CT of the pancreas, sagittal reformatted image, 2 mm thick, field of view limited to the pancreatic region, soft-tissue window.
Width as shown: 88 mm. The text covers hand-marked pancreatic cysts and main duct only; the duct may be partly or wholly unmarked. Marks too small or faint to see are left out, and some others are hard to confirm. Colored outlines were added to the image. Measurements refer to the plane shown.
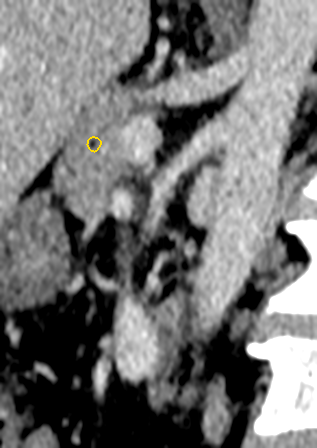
FINDINGS: The structure outlined in yellow is the main pancreatic duct. This plane does not pass through a cyst. The main pancreatic duct is cut across, about 2 mm in diameter.
IMPRESSION: Main pancreatic duct up to about 2 mm in this view.